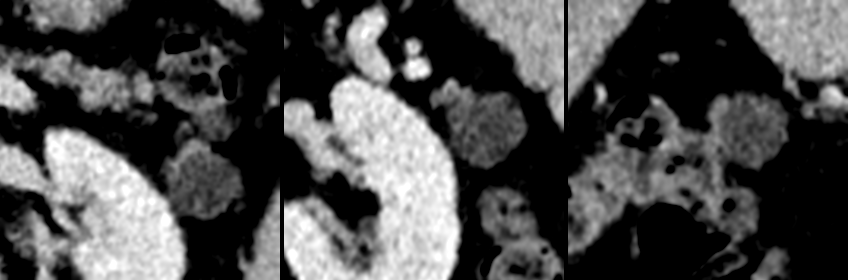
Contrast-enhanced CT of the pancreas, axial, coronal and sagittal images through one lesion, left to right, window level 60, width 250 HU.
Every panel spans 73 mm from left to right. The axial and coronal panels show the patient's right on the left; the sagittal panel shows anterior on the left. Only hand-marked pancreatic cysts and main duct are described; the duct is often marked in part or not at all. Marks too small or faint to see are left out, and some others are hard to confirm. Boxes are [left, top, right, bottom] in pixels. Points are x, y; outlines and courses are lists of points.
Findings: Pancreatic cyst, seen in three planes. Here it spans about 21 mm from side to side, 17 mm from front to back and 20 mm from top to bottom. It extends beyond these planes, to about 31 mm at its longest. Its attenuation is about 5 HU. Cyst on the axial panel at [171, 151, 235, 213]. Cyst on the coronal panel: [445, 94, 524, 169]. Cyst on the sagittal panel: [719, 94, 783, 169].
Summary: 31 mm cyst in the pancreas.